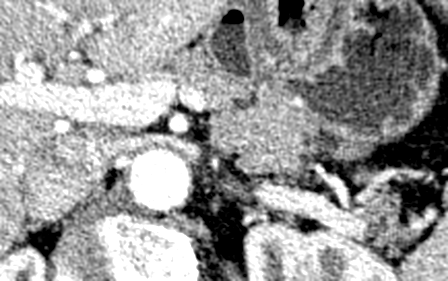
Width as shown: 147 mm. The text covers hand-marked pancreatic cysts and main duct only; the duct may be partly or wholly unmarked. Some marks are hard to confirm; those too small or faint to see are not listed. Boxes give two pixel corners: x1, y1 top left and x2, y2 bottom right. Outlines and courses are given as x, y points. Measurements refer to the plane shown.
Contrast-enhanced CT of the pancreas, transverse slice, field of view limited to the pancreatic region, abdominal window (level 60, width 250 HU).
Pancreatic cystic lesion, about 8 x 4 mm in this plane. The main duct crosses this plane, about 3 mm wide. Cyst at x1=234 y1=93 x2=256 y2=109. Main duct at (165, 66).